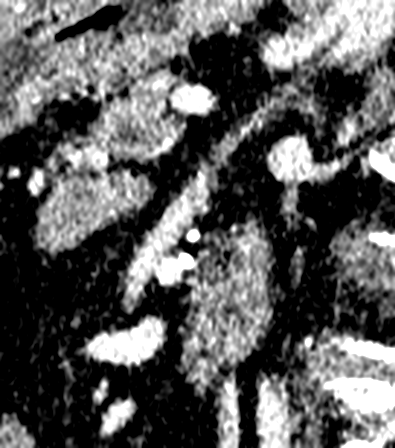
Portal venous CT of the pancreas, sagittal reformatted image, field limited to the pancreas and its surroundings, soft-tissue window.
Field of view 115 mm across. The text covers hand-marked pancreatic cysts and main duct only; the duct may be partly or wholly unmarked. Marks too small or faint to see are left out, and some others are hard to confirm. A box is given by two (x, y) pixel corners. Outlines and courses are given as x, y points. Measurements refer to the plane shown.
Findings: This plane shows a cyst in the pancreas, about 5 mm. Position of the cyst: (119, 123)-(130, 140).
Summary: Pancreatic cyst.